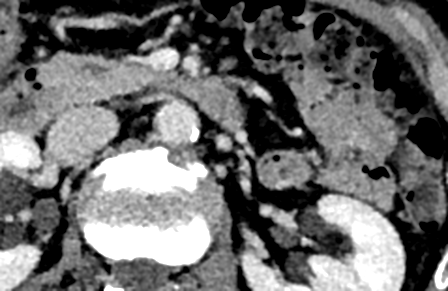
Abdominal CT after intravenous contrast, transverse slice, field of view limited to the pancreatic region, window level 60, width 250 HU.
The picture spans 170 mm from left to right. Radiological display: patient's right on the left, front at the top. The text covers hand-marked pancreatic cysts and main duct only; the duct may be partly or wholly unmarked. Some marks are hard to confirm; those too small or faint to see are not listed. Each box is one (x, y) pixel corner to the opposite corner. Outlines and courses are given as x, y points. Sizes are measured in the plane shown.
Description: This slice shows a cyst in the pancreas, about 10 by 5 mm. The edge of the cyst runs through 86,63 103,67 107,70 98,77 96,77 88,70 84,70 82,68 83,65.
Conclusion: Cyst in the pancreas.